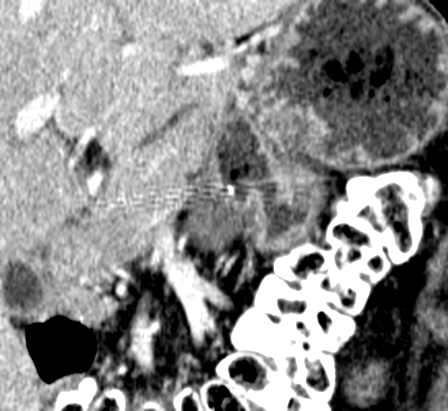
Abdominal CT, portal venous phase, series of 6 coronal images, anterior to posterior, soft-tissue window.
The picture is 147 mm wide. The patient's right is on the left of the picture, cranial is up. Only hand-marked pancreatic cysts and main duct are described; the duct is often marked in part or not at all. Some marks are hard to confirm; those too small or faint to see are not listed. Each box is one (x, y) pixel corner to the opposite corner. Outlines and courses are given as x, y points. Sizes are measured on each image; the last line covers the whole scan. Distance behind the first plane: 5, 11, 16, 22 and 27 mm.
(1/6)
No pancreatic cyst is seen on this plane. A 25 mm stretch of the main pancreatic duct lies in the plane, about 3 mm in diameter. Course of the main duct: 142,144 170,123 191,105.
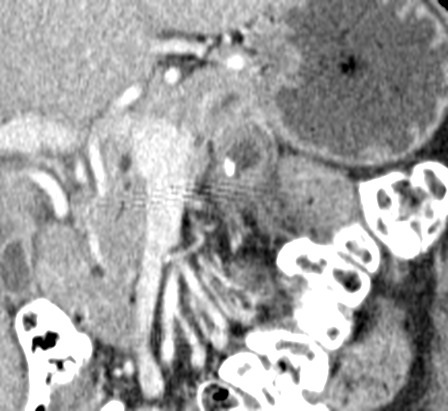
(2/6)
The main pancreatic duct meets this plane in two places, 2 to 4 mm in caliber. Position of the first duct segment: (125, 163). Course of the second duct segment: 218,108 231,98.
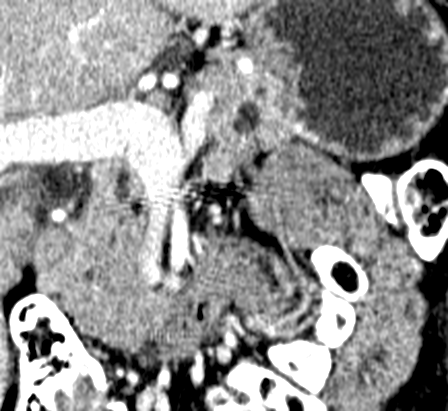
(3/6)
Two pancreatic cystic lesions are seen on this plane. They are listed from left to right on the picture. The first measures about 5 mm. The second measures about 10 by 7 mm. The attenuation of the second is about 20 HU; the surrounding tissue measures about 110 HU. The main pancreatic duct meets this plane in two places, about 4 mm wide. First cyst: (131, 200) to (142, 214). Second cyst at (234, 105) to (257, 134). First duct segment at (120, 184). Position of the second duct segment: (260, 92).
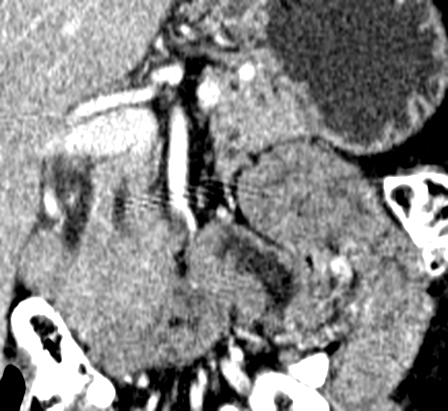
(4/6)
No pancreatic cyst is seen on this plane. The main duct is cut in two separate segments on this plane, about 4 mm wide. Position of the first duct segment: (119, 202). Position of the second duct segment: (261, 97).
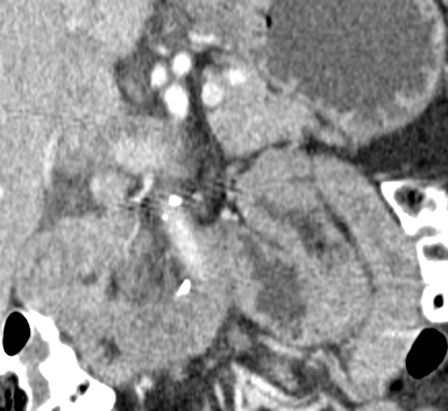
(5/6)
No pancreatic cyst is seen on this plane. The main duct is cut in two separate segments on this plane, about 3 mm wide. First duct segment: (93, 275). Second duct segment at (266, 100).
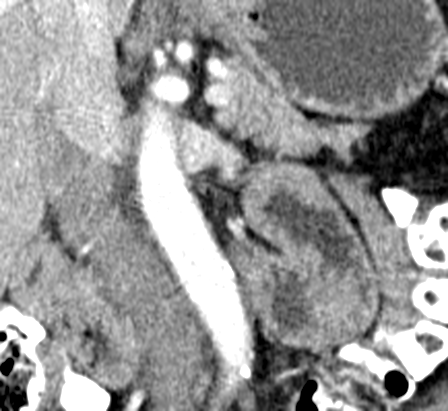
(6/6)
No pancreatic cyst is seen on this plane. The main pancreatic duct is cut across, about 2 mm wide. Position of the main duct: (265, 112).
Conclusion: Two pancreatic cysts; the largest measures up to 13 mm. The main duct measures up to about 4 mm.